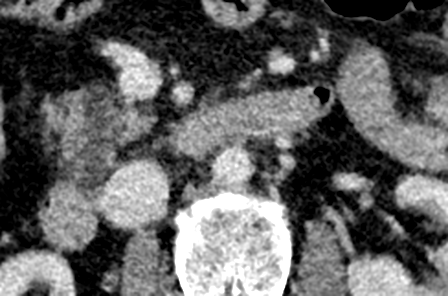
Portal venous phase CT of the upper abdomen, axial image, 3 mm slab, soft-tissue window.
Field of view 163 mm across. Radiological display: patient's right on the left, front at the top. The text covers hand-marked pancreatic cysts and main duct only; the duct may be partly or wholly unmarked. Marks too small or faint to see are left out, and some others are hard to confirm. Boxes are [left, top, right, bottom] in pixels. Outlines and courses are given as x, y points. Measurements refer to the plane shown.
There is a pancreatic cyst, measuring about 35 x 10 mm on this slice. Its attenuation is about 5 HU; the surrounding tissue measures about 40 HU. The edge of the cyst runs through 92,88 105,93 101,104 112,118 101,130 101,134 110,141 102,151 102,157 106,161 108,169 101,181 84,182 82,178 86,173 85,162 77,156 77,153 90,141 93,133 84,114 83,102.